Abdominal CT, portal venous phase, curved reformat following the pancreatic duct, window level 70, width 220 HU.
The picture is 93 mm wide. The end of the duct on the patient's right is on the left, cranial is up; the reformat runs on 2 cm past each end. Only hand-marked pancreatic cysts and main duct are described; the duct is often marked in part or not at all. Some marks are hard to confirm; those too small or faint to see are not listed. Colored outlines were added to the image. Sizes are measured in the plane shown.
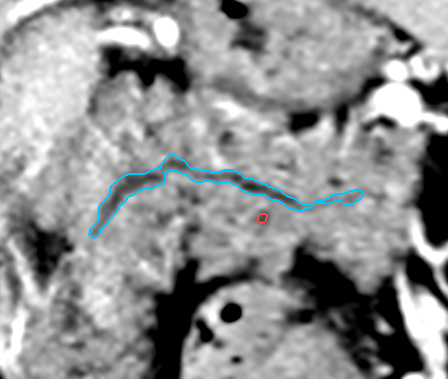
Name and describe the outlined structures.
The structure outlined in red is a cystic lesion of the pancreas. The blue outline marks the main pancreatic duct. The longest visible stretch of the main duct spans about 50 mm, with one further segment on this reformat; it is about 3 mm in caliber.